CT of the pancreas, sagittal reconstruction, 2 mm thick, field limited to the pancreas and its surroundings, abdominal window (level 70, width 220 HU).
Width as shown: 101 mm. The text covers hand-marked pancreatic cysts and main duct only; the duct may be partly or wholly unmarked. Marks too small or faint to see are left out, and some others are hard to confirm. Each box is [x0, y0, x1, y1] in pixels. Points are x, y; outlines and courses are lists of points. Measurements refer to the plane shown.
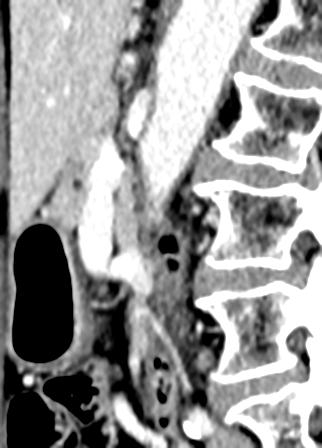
On this image: No pancreatic cyst is seen on this plane. The main duct crosses this plane, about 3 mm in caliber. Main duct: (76, 184).
Summary: Main duct up to about 3 mm wide where seen.